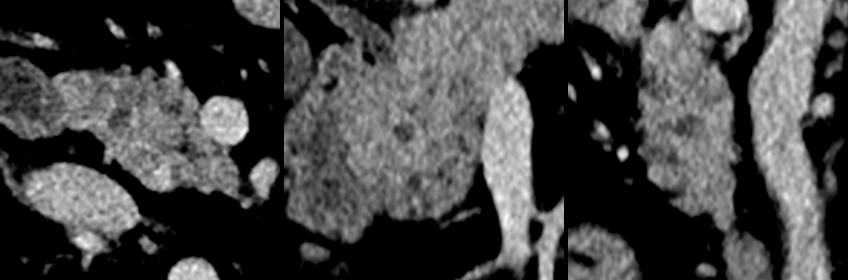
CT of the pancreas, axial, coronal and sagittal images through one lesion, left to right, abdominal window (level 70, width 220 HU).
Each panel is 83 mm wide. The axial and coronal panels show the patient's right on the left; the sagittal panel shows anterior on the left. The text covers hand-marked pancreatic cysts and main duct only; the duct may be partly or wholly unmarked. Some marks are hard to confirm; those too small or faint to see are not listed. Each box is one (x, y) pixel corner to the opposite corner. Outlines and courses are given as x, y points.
Findings: All three panels show a cyst in the pancreas. Dimensions on these planes: 7 (transverse) x 7 (AP) x 7 (craniocaudal) mm. One further cyst is also in view. The edge of the cyst on the axial panel runs through 118,107 126,107 129,109 128,124 125,127 111,129 108,126 108,120 112,112. Position of the cyst on the coronal panel: (393, 122) to (414, 144). Outline of the cyst on the sagittal panel: 687,114 693,115 697,119 697,123 691,136 682,137 674,133 674,128 679,118.
Conclusion: Pancreatic cyst, up to 7 mm.